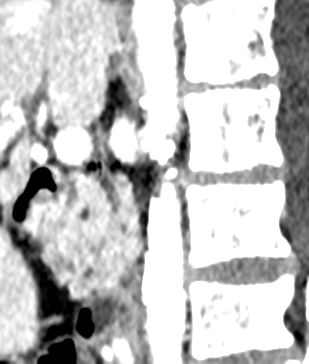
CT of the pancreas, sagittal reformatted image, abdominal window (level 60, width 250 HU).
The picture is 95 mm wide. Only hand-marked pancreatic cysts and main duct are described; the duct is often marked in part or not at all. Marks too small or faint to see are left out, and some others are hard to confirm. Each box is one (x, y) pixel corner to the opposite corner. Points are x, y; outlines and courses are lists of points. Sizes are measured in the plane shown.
Description: Pancreatic cystic lesion, about 5 mm in this plane. Position of the cyst: (84, 215).
Impression: 5 mm cystic lesion in the pancreas.